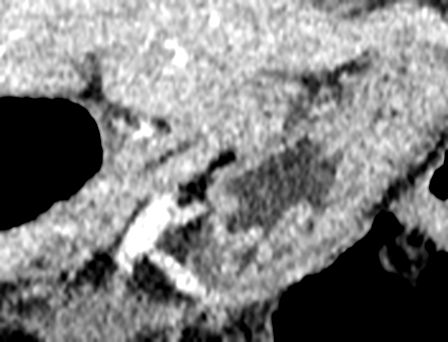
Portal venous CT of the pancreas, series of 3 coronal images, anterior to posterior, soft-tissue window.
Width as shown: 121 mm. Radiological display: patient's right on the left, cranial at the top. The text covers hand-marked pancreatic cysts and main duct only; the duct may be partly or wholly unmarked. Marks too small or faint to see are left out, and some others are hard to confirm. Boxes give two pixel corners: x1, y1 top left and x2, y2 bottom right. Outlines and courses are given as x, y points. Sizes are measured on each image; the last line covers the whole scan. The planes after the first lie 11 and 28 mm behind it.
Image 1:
No pancreatic cyst is seen on this plane. The main duct is cut in two separate segments on this plane, about 2 mm wide. The first duct segment runs through 142,172 159,162 186,145. Position of the second duct segment: (267, 114).
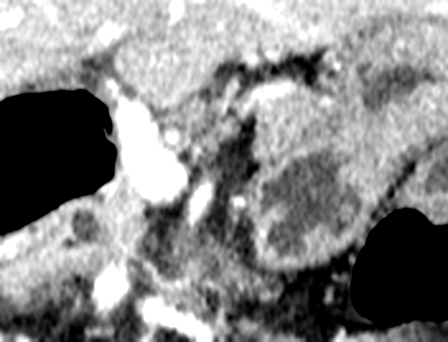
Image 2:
A cyst is seen in the pancreas; it measures about 1.2 x 1.0 cm here. Cyst at x1=64 y1=209 x2=101 y2=248.
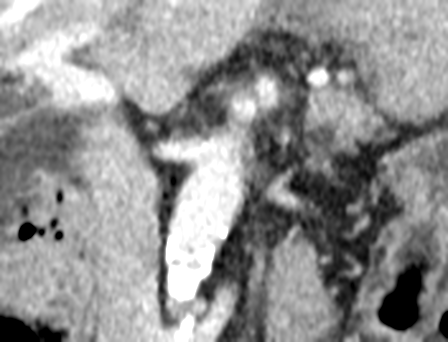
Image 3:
There is a pancreatic cyst, measuring about 11 by 9 mm on this plane. It measures about 0 HU. Cyst at x1=304 y1=120 x2=338 y2=153.
Impression: Two pancreatic cysts; the largest measures up to 13 mm. The main duct measures up to about 2 mm.